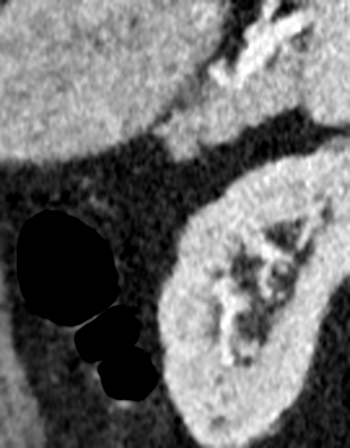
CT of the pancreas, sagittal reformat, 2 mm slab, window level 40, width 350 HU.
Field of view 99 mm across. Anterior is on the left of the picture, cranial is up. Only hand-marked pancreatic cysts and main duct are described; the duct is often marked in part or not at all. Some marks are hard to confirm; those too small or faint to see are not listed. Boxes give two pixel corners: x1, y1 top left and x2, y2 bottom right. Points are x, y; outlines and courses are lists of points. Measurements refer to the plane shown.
FINDINGS: This plane shows a cystic lesion in the pancreas, about 9 by 6 mm. Cyst at x1=183 y1=78 x2=209 y2=107.
Impression: Pancreatic cystic lesion.